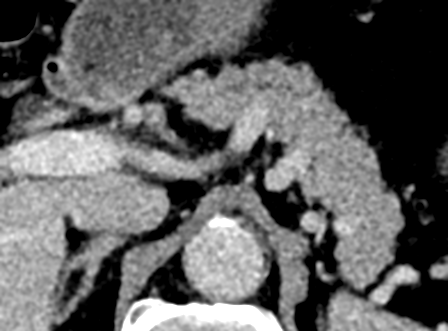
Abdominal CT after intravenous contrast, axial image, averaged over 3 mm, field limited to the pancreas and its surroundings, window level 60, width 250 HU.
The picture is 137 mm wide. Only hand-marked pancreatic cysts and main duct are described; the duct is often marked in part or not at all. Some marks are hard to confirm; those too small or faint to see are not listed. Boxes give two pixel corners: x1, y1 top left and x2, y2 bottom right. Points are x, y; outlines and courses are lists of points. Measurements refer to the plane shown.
{"cysts": "No pancreatic cyst is seen on this slice.", "main duct": "The main pancreatic duct meets this plane in two places, 2 to 4 mm in caliber.", "position": "First duct segment at (235, 88). Position of the second duct segment: (267, 85).", "impression": "Main duct up to about 4 mm wide where seen."}